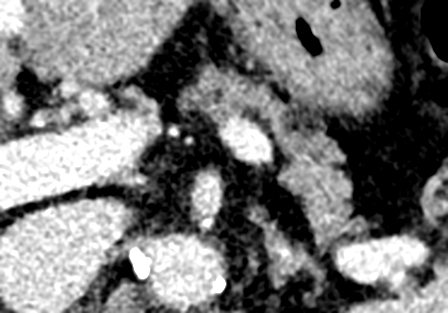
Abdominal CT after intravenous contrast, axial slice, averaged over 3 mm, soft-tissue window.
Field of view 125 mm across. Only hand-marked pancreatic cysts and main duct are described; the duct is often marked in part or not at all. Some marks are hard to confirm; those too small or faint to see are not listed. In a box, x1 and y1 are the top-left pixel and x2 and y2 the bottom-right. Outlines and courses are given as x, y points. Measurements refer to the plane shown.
On this image: There is a pancreatic cyst, measuring about 10 by 7 mm on this slice. Its attenuation is about 5 HU. The edge of the cyst runs through 299,108 313,113 318,122 315,131 306,137 297,132 289,132 285,128 286,112.
Summary: Pancreatic cyst.